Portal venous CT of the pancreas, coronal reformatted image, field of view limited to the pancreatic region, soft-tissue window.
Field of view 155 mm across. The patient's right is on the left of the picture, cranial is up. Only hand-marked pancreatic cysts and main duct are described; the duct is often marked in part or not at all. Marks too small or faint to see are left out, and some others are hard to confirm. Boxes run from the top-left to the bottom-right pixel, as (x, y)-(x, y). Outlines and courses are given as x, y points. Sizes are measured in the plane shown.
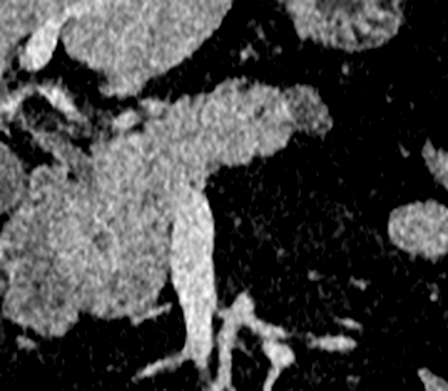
On this image: Two pancreatic cystic lesions are seen on this plane. They are listed from left to right on the picture. The first is about 8 by 6 mm. The second is about 17 x 10 mm. First cyst: (93, 230)-(111, 251). Outline of the second cyst: (292, 92) (298, 93) (302, 98) (305, 98) (311, 103) (323, 107) (325, 110) (324, 117) (326, 123) (308, 124) (305, 126) (297, 125) (296, 119) (289, 108) (289, 105) (292, 102) (287, 97) (287, 94).
Summary: Two pancreatic cysts in this view.